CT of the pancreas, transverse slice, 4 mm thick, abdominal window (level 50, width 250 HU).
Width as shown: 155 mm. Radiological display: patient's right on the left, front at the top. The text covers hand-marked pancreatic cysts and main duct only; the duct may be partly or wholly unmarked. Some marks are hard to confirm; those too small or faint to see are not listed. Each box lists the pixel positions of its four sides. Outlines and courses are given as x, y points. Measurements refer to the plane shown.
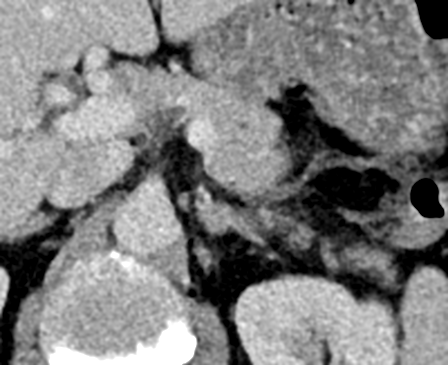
{"cysts": "No pancreatic cyst is seen on this slice.", "main duct": "The main duct crosses this plane, about 2 mm in caliber.", "position": "Position of the main duct: (243, 125).", "impression": "Main duct up to about 2 mm wide where seen."}